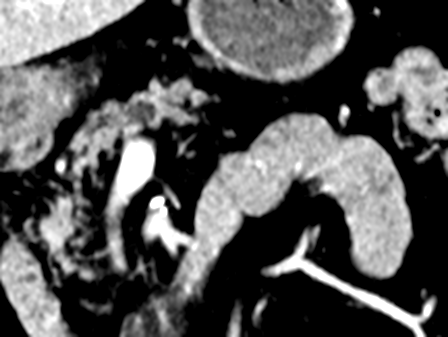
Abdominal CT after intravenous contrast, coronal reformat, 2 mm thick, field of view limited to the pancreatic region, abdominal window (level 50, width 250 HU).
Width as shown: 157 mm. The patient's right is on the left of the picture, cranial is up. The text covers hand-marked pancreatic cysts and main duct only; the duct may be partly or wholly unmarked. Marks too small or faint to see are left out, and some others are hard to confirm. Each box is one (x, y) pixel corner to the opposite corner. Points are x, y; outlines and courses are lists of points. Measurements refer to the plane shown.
{"cysts": "A cystic lesion is seen in the pancreas; it measures about 10 x 8 mm here.", "measurements": "It measures about 10 HU.", "position": "Cyst: (128, 101) to (155, 124).", "impression": "Pancreatic cystic lesion."}